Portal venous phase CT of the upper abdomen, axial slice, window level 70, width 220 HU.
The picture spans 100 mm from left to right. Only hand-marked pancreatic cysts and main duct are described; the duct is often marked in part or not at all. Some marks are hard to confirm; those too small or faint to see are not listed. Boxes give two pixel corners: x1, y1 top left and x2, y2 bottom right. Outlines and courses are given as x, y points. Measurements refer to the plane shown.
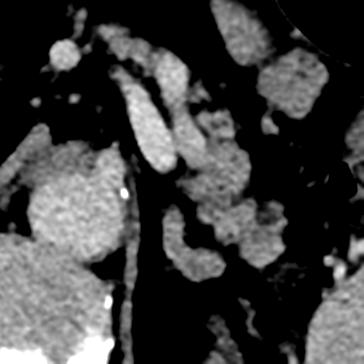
- Cysts: This slice shows a cystic lesion in the pancreas, about 6 mm.
- Position: Cyst: x1=256 y1=206 x2=277 y2=226.
- Impression: Cystic lesion in the pancreas.